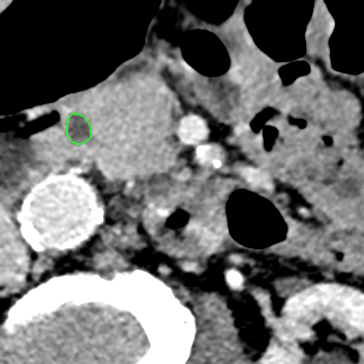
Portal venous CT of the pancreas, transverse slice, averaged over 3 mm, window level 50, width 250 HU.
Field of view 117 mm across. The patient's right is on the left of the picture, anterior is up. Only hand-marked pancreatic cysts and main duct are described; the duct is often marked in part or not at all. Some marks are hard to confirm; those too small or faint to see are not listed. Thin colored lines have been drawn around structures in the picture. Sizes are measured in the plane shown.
Findings: The green outline marks a pancreatic cyst. Pancreatic cystic lesion, about 10 x 7 mm in this plane. It measures about 15 HU.
Impression: Cystic lesion in the pancreas.